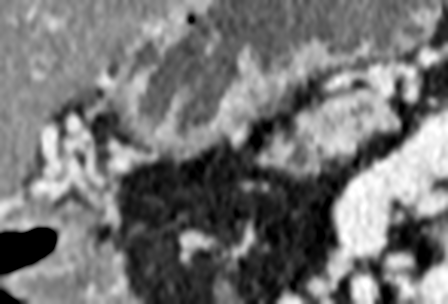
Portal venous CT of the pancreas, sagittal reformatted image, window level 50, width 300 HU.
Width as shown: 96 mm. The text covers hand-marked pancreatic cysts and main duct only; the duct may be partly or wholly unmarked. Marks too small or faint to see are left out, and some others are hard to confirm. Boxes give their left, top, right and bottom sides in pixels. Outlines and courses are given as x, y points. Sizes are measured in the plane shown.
Findings: A cystic lesion is seen in the pancreas; it measures about 9 x 4 mm here. The main duct crosses this plane, about 3 mm wide. Cyst: left=286, top=131, right=307, bottom=167. Main duct: (357, 112).
Summary: Cystic lesion in the pancreas. Main pancreatic duct up to about 3 mm in this view.